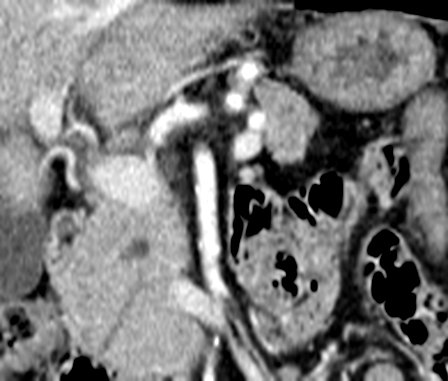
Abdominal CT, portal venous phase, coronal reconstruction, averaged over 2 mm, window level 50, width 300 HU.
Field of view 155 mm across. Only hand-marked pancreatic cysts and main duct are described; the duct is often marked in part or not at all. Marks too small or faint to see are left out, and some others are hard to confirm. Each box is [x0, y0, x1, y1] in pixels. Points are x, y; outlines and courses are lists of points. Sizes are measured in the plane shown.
On this image: A cyst is seen in the pancreas; it measures about 11 by 6 mm here. It measures about 10 HU. The edge of the cyst runs through 140,239 144,240 148,244 149,249 146,255 137,256 130,253 128,257 122,258 122,254 135,241.
IMPRESSION: Pancreatic cyst.